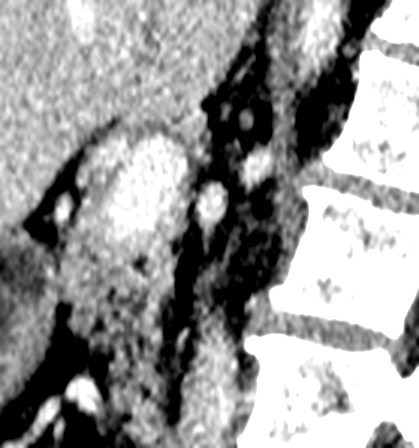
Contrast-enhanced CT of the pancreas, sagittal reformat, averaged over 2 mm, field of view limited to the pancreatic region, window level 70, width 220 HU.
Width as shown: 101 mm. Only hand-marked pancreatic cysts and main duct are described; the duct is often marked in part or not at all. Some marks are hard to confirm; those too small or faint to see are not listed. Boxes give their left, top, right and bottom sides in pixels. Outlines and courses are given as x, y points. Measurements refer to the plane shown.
Findings: No pancreatic cyst is seen on this plane. The main duct crosses this plane, about 2 mm in caliber. Position of the main duct: (92, 257).
IMPRESSION: Main duct up to about 2 mm wide where seen.